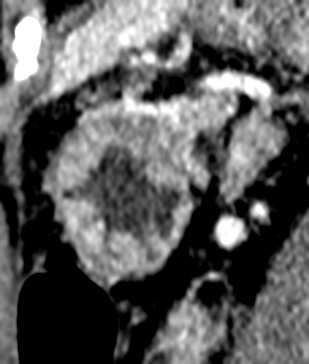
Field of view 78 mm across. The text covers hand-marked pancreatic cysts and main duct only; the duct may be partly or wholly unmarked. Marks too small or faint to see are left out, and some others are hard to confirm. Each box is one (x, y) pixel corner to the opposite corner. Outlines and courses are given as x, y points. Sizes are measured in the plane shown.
CT of the pancreas, sagittal reformat, averaged over 2 mm, window level 70, width 220 HU.
FINDINGS: Pancreatic cystic lesion, about 10 by 9 mm in this plane. It measures about 0 HU, against about 100 HU in the tissue around it. Cyst at (190, 127) to (225, 163).
Summary: Pancreatic cystic lesion.